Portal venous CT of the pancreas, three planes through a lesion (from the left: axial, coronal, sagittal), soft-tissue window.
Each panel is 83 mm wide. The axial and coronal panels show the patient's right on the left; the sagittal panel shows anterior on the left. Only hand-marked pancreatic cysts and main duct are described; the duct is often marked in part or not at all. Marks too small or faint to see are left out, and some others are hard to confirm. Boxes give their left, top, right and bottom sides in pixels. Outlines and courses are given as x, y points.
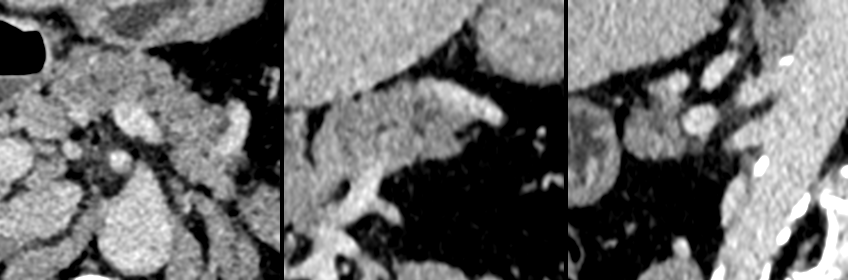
Findings: Pancreatic cyst, seen in three planes. Here it spans about 4 mm from side to side, 3 mm from front to back and 4 mm from top to bottom. Position of the cyst on the axial panel: (151, 91). Position of the cyst on the coronal panel: (418, 129). Cyst on the sagittal panel: (659, 130).
Impression: Pancreatic cyst, up to 4 mm.